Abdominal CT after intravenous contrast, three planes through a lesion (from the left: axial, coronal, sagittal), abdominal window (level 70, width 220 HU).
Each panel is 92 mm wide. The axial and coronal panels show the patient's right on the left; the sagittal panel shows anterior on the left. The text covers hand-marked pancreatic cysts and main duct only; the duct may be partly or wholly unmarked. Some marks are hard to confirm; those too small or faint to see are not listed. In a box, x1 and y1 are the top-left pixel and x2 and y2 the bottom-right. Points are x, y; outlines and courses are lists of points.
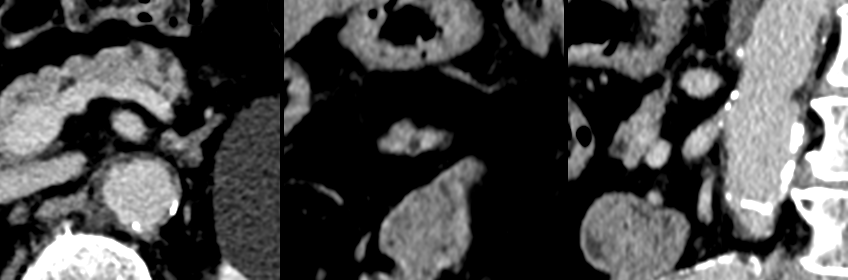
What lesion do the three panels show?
The three planes cross in a pancreatic cyst. Here it spans about 5 mm from side to side, 6 mm from front to back and 7 mm from top to bottom. It extends beyond these planes, to about 10 mm at its longest. Two further cysts are also in view. Cyst on the axial panel at x1=130 y1=42 x2=143 y2=59. Cyst on the coronal panel: x1=408 y1=136 x2=420 y2=156. Cyst on the sagittal panel: x1=610 y1=137 x2=628 y2=158.